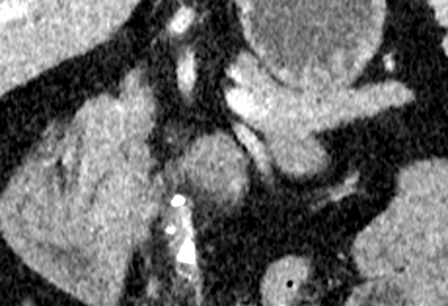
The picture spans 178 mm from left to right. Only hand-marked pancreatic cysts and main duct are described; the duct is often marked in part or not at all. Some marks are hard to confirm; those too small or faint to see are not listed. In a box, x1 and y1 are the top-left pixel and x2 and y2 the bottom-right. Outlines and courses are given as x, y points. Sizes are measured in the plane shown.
Contrast-enhanced CT of the pancreas, coronal reformatted image, averaged over 2 mm, soft-tissue window.
Findings: This plane does not pass through a cyst. The main pancreatic duct runs in this plane for about 20 mm, about 3 mm in caliber. The main duct runs through 87,208 95,189 106,172.
Conclusion: Main pancreatic duct up to about 3 mm in this view.